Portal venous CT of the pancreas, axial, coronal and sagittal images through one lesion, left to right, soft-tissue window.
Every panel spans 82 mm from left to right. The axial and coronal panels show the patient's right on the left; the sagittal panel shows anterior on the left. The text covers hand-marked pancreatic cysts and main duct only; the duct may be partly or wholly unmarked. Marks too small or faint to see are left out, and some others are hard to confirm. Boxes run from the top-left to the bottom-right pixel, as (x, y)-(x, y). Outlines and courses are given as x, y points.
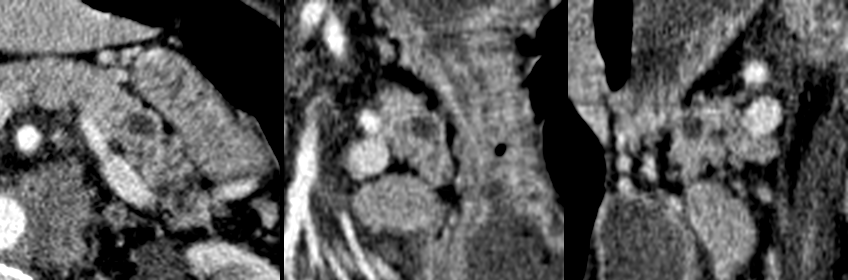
FINDINGS: Pancreatic cystic lesion, seen in three planes. Here it spans about 8 mm from side to side, 6 mm from front to back and 8 mm from top to bottom. The panels also cut one other cystic lesion. The central lesion measures about 15 HU, against about 75 HU in the tissue around it. The edge of the cyst on the axial panel runs through (132, 114) (141, 114) (150, 119) (154, 128) (153, 134) (139, 135) (132, 133) (127, 121) (128, 117). Outline of the cyst on the coronal panel: (421, 115) (429, 116) (436, 124) (437, 128) (431, 139) (423, 140) (413, 134) (411, 118). Outline of the cyst on the sagittal panel: (688, 114) (697, 116) (702, 122) (703, 131) (696, 140) (687, 138) (682, 132) (682, 121).
IMPRESSION: Pancreatic cystic lesion, up to 8 mm.